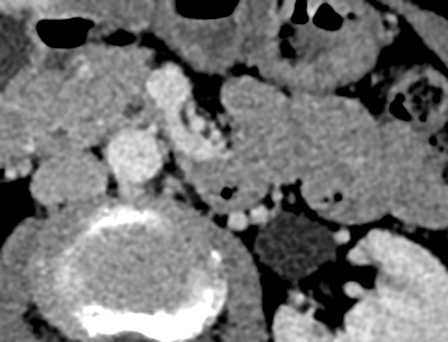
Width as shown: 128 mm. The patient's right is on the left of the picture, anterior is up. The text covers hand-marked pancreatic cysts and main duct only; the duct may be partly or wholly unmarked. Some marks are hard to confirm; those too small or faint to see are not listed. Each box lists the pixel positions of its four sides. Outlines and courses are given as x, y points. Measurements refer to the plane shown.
Abdominal CT after intravenous contrast, axial slice, averaged over 3 mm, soft-tissue window.
FINDINGS: A cyst is seen in the pancreas; it measures about 5 mm here. Cyst at left=125, top=104, right=141, bottom=116.
IMPRESSION: Pancreatic cyst.